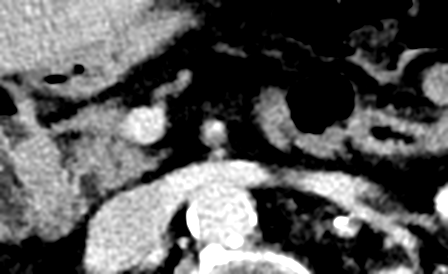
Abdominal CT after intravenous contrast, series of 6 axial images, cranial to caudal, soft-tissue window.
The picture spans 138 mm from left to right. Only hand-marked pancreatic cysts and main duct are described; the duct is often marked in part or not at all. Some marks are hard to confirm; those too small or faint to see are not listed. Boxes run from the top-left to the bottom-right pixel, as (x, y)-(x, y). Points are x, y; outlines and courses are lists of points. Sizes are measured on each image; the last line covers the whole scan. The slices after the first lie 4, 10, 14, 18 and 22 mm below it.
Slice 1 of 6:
No pancreatic cyst is seen on this slice. The main duct crosses this plane, about 3 mm wide. Position of the main duct: (114, 137).
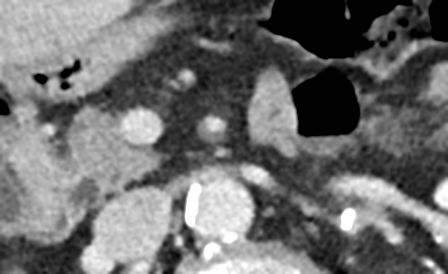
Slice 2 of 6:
The main pancreatic duct is cut across, about 3 mm in diameter. Position of the main duct: (115, 176).
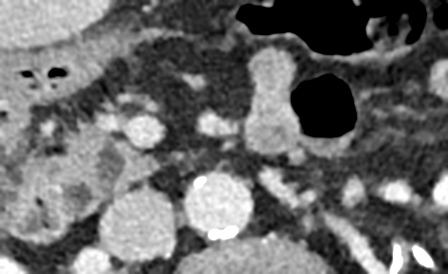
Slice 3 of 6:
A cyst is seen in the pancreas; it measures about 12 by 9 mm here. Its attenuation is about 20 HU; the surrounding tissue measures about 95 HU. Position of the cyst: (96, 142)-(124, 181).
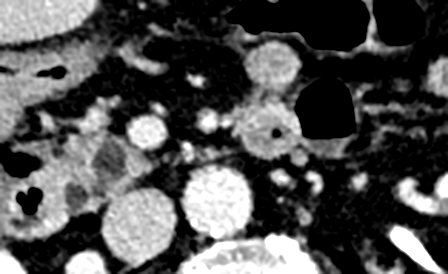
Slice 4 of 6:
A cyst is seen in the pancreas; it measures about 13 x 11 mm here. Its attenuation is about 5 HU; the surrounding tissue measures about 90 HU. Position of the cyst: (92, 142)-(125, 181).
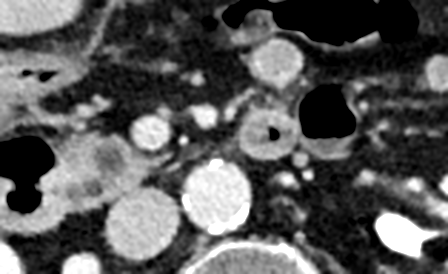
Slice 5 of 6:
A cyst is seen in the pancreas; it measures about 9 x 8 mm here. Position of the cyst: (93, 148)-(120, 172).
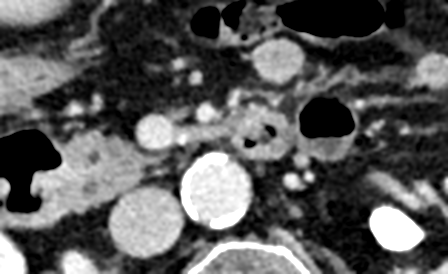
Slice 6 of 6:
Pancreatic cyst, about 3 mm in this plane. Cyst at (94, 156).
IMPRESSION: One cyst in the pancreas, 18 mm.